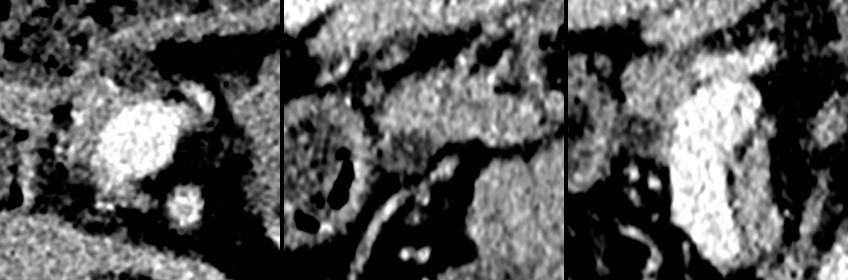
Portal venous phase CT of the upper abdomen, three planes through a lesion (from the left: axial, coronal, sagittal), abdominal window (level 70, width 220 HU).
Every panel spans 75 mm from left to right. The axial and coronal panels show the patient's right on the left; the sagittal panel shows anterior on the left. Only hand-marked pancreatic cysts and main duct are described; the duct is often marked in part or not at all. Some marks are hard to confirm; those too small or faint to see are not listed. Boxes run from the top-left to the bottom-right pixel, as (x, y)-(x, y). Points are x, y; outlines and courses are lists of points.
Findings: All three panels show a cyst in the pancreas. On these planes it measures about 12 mm transverse, 11 mm anteroposterior and 11 mm craniocaudal. Its volume is about 0.75 mL. It measures about 5 HU. The edge of the cyst on the axial panel runs through (131, 50) (143, 51) (153, 64) (154, 77) (152, 81) (139, 91) (122, 87) (113, 79) (114, 69) (120, 56). Outline of the cyst on the coronal panel: (400, 131) (415, 131) (422, 138) (435, 144) (429, 158) (422, 165) (404, 171) (397, 170) (391, 156) (391, 140). The edge of the cyst on the sagittal panel runs through (634, 112) (653, 119) (658, 125) (658, 138) (645, 151) (629, 149) (621, 142) (618, 136) (619, 128).
Summary: 12 mm cyst in the pancreas.